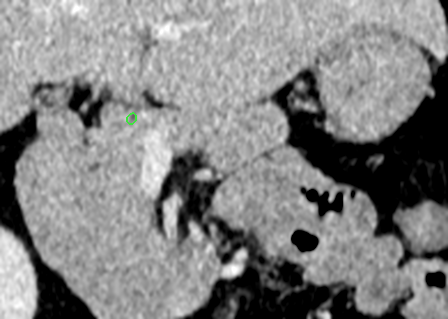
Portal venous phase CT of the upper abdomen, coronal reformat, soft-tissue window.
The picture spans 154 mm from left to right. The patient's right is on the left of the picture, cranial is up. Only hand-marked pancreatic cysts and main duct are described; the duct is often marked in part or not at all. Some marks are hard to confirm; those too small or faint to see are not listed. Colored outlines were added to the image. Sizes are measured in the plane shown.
- Outlines: The structure outlined in green is a cystic lesion of the pancreas.
- Cysts: Pancreatic cystic lesion, about 3 mm in this plane.
- Impression: Pancreatic cystic lesion.